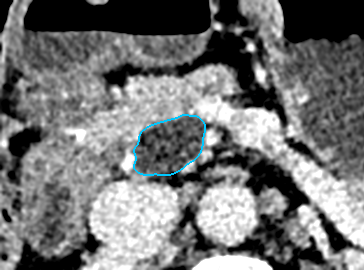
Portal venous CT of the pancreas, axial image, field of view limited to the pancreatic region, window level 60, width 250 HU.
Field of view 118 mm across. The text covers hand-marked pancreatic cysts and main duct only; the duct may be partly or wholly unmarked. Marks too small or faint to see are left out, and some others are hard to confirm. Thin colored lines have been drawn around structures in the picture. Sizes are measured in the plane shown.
The blue outline marks a pancreatic cyst. A cystic lesion is seen in the pancreas; it measures about 27 by 17 mm here. Its attenuation is about 10 HU.